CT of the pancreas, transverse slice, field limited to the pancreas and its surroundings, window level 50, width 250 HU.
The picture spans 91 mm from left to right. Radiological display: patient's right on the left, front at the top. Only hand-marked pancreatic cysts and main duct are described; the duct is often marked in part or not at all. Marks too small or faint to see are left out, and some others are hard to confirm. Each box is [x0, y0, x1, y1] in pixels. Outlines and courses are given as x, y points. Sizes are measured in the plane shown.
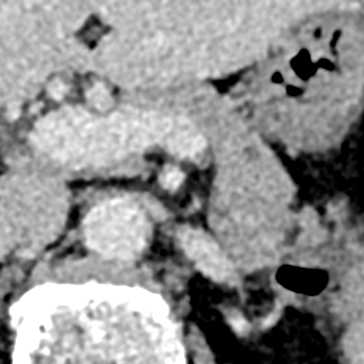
FINDINGS: There is a pancreatic cyst, measuring about 3 mm on this slice. Position of the cyst: (249, 151).
Conclusion: Pancreatic cyst.